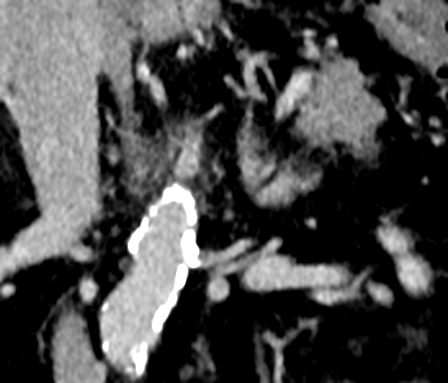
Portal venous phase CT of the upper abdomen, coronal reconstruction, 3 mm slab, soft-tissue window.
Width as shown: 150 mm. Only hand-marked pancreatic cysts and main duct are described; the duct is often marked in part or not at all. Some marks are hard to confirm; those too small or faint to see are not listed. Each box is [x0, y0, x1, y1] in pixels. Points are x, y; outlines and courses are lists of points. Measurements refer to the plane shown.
On this image: This plane shows a cyst in the pancreas, about 6 x 3 mm. Cyst: [365, 159, 381, 167].
IMPRESSION: Pancreatic cyst.